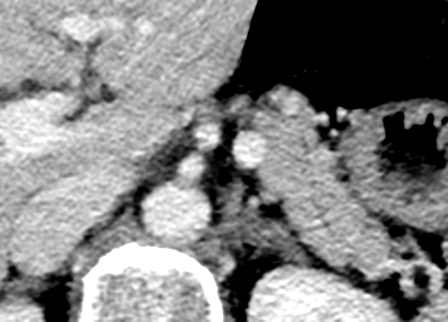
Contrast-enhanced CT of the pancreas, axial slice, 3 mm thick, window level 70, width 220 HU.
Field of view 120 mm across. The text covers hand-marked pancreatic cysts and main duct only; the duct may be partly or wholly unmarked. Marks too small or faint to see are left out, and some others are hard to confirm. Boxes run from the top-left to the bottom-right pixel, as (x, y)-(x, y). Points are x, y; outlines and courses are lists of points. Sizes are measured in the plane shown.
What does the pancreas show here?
This slice does not pass through a cyst. The main duct crosses this plane, about 2 mm in diameter. Position of the main duct: (303, 143).